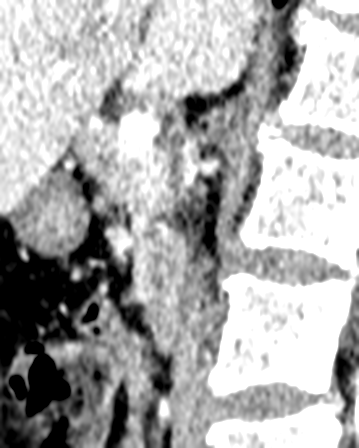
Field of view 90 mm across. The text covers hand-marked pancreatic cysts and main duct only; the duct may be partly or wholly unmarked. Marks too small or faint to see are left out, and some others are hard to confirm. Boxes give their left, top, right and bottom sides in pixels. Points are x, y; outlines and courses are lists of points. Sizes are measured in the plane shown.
CT of the pancreas, sagittal reformat, 2 mm slab, window level 50, width 250 HU.
Findings: This plane does not pass through a cyst. The main pancreatic duct is cut across, about 2 mm wide. Main duct: (102, 160).
Impression: Main duct up to about 2 mm wide where seen.